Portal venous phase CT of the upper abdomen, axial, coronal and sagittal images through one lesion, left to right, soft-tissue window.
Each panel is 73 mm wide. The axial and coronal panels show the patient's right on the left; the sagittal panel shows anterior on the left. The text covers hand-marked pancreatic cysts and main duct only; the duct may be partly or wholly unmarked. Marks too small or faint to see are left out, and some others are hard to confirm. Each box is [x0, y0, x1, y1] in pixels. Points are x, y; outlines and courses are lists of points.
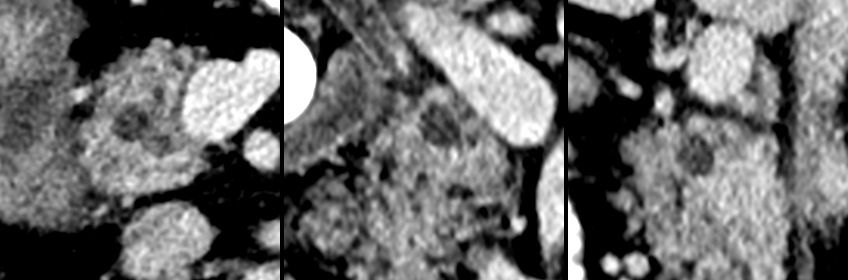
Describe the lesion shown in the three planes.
The three planes cross in a pancreatic cyst. Dimensions on these planes: 11 (transverse) x 9 (AP) x 12 (craniocaudal) mm. It measures about 20 HU, against about 90 HU in the tissue around it. The main duct can be seen on the axial and coronal panels, about 3 mm in diameter. Outline of the cyst on the axial panel: 130,106 141,110 149,120 141,136 134,141 126,141 112,131 114,118. The edge of the cyst on the coronal panel runs through 434,103 447,110 457,127 460,135 458,147 454,146 444,149 423,138 419,127 419,118 421,113. Outline of the cyst on the sagittal panel: 693,133 702,137 713,150 712,162 704,175 691,175 686,171 678,158 683,138.